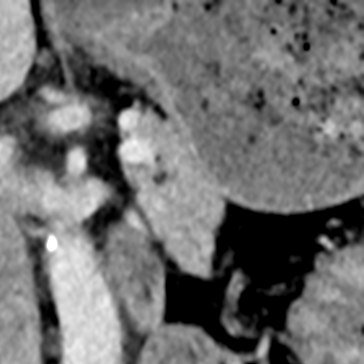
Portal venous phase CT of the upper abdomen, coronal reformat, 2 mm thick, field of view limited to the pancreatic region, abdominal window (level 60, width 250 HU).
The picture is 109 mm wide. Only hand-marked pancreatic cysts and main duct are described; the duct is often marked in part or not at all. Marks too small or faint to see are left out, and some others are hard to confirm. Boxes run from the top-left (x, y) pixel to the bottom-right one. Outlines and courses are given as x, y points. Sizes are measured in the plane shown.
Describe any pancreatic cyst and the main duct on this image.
Pancreatic cystic lesion, about 6 x 4 mm in this plane. Cyst: (152, 171) to (166, 187).